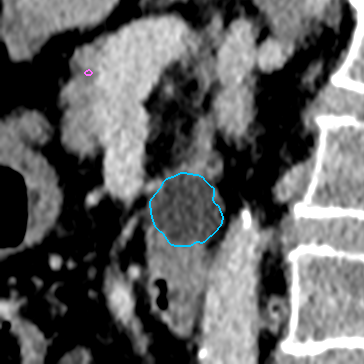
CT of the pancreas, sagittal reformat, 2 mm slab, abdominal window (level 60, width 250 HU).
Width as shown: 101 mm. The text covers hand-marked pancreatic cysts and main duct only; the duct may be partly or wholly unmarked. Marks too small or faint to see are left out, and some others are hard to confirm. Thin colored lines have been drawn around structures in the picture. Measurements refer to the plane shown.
The structure outlined in blue is a cystic lesion of the pancreas. This plane shows a cystic lesion in the pancreas, about 20 mm. Its attenuation is about 10 HU.